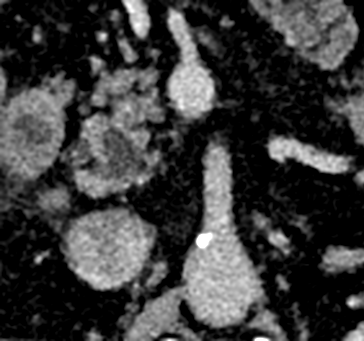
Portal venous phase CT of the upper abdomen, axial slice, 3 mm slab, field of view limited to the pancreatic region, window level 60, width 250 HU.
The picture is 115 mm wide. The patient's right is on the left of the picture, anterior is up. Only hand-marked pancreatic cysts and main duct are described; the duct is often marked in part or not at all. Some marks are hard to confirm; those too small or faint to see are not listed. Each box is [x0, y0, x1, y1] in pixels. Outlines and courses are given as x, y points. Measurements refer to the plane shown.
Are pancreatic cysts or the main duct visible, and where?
There is a pancreatic cyst, measuring about 16 x 10 mm on this slice. It measures about 10 HU. Position of the cyst: [101, 128, 135, 177].